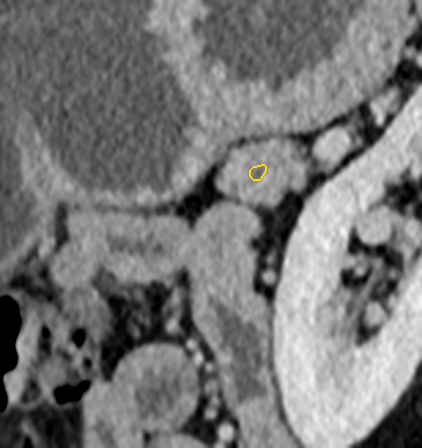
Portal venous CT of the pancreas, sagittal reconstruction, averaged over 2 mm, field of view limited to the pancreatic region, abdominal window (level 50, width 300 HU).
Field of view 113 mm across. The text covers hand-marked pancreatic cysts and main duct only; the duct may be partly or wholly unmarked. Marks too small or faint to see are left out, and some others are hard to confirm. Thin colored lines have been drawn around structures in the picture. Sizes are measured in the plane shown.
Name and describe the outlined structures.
The yellow outline marks the main pancreatic duct. This plane does not pass through a cyst. The main duct crosses this plane, about 3 mm wide.